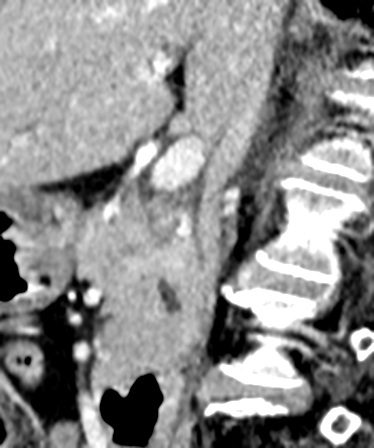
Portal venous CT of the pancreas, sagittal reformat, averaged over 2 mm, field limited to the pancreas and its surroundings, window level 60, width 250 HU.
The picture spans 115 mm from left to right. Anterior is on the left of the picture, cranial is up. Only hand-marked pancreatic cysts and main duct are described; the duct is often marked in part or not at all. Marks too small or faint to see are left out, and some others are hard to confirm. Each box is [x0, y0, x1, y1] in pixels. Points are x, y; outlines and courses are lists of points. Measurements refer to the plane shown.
This plane does not pass through a cyst. The main pancreatic duct is cut across, about 4 mm in diameter. Position of the main duct: (168, 296).